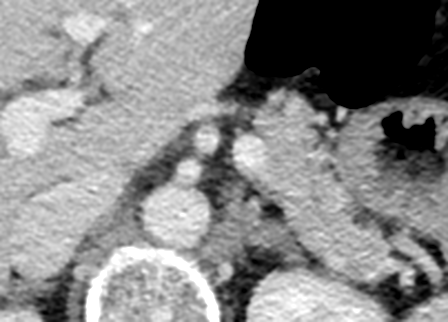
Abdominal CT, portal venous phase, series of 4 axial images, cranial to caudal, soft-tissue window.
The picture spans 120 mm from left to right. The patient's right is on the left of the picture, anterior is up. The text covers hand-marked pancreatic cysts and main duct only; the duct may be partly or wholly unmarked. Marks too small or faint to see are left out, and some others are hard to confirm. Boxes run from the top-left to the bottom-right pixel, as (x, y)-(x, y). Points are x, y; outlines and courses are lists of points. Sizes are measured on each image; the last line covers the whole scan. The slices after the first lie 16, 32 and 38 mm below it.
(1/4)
No pancreatic cyst is seen on this slice. The main duct is cut in two separate segments on this slice, about 3 mm in caliber. First duct segment: (309, 162). Position of the second duct segment: (317, 201).
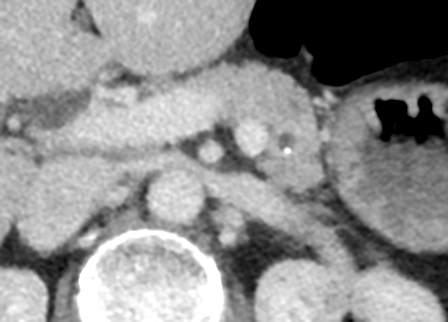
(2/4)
There is a pancreatic cyst, measuring about 5 mm on this slice. Position of the cyst: (285, 140).
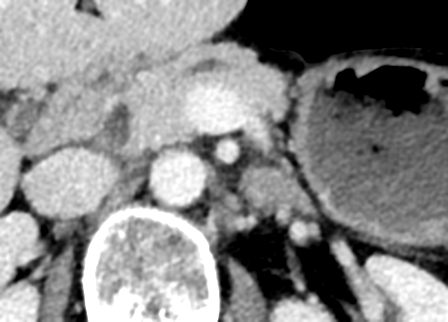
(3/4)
No pancreatic cyst is seen on this slice. The main pancreatic duct runs in this plane for about 10 mm, about 3 mm in caliber. Course of the main duct: (194, 69) (214, 63).
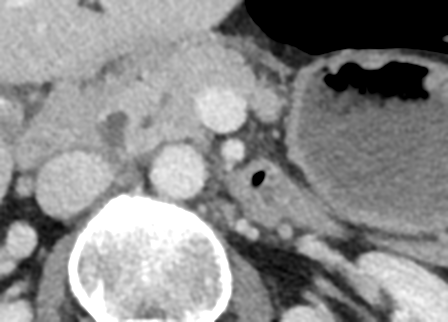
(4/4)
No pancreatic cyst is seen on this slice. The main duct is cut in two separate segments on this slice, about 3 mm in diameter. Position of the first duct segment: (147, 121). Position of the second duct segment: (164, 100).
IMPRESSION: Pancreatic cyst, up to 7 mm. Main pancreatic duct up to about 3 mm.